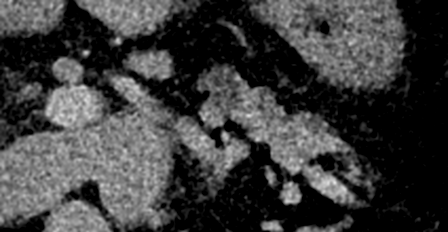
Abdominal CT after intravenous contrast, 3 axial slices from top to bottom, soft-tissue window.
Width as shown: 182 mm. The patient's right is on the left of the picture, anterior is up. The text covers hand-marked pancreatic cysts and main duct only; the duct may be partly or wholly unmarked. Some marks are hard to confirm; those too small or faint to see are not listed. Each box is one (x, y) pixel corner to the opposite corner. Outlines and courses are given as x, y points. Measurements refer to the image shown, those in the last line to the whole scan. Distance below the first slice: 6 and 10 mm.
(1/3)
A cystic lesion is seen in the pancreas; it measures about 7 by 3 mm here. Position of the cyst: (214, 76) to (230, 85).
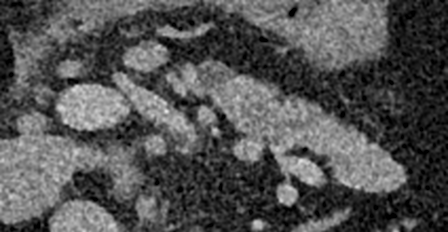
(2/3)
Pancreatic cystic lesion, about 13 x 10 mm in this plane. Its attenuation is about 5 HU. Position of the cyst: (197, 66) to (227, 88).
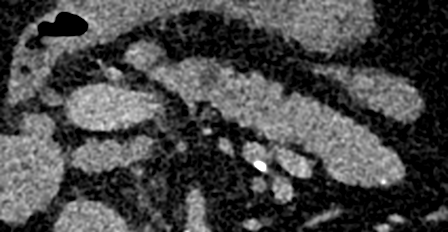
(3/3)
Pancreatic cystic lesion, about 11 by 8 mm in this plane. It measures about 0 HU. Cyst: (198, 66) to (218, 88).
IMPRESSION: Pancreatic cystic lesion, up to 21 mm.